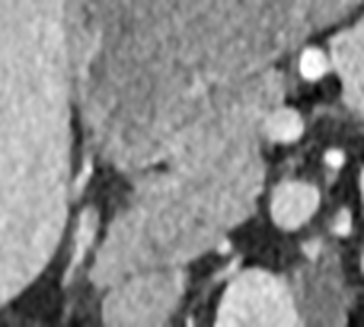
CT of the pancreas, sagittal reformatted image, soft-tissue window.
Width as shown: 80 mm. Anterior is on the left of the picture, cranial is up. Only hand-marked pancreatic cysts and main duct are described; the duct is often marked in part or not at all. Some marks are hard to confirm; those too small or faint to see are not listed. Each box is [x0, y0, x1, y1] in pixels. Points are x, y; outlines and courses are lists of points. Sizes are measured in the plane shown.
- Cysts: There is a pancreatic cystic lesion, measuring about 3 mm on this plane.
- Position: Position of the cyst: (198, 222).
- Impression: Cystic lesion in the pancreas.